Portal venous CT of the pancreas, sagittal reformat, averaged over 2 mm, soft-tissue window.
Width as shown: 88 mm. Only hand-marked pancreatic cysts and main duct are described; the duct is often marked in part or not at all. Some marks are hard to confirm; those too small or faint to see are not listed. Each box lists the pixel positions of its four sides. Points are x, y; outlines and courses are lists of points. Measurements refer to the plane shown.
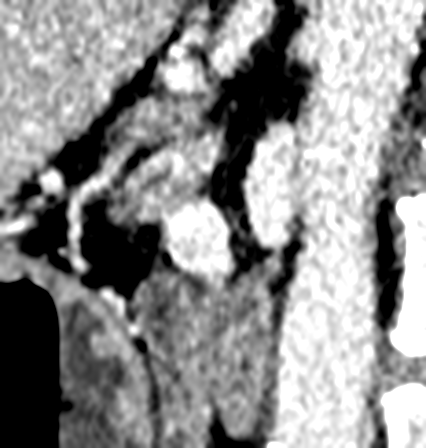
Description: This plane does not pass through a cyst. The main duct crosses this plane, about 2 mm in diameter. Main duct: (160, 176).
Summary: Main duct up to about 2 mm wide where seen.